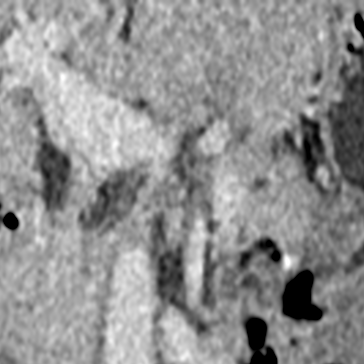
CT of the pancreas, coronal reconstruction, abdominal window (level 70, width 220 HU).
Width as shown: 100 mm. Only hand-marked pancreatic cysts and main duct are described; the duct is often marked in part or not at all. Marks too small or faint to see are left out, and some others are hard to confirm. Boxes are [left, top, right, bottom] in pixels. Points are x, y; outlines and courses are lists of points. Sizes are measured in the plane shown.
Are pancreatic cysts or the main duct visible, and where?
Pancreatic cyst, about 17 x 10 mm in this plane. Its attenuation is about 30 HU; the surrounding tissue measures about 95 HU. The main pancreatic duct meets this plane in two places, about 2 mm in caliber. Outline of the cyst: 121,171 128,174 129,176 124,184 126,188 133,188 135,190 135,199 132,202 123,202 120,205 119,212 115,216 107,216 102,220 100,225 97,225 90,218 88,213 89,205 95,199 98,188 115,173. First duct segment: (82, 217). Second duct segment: (260, 183).